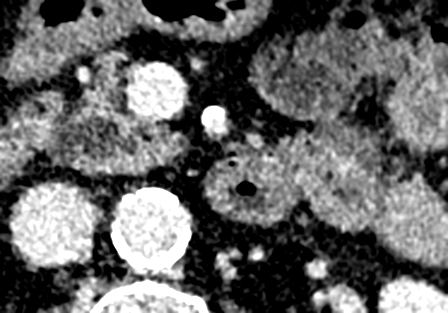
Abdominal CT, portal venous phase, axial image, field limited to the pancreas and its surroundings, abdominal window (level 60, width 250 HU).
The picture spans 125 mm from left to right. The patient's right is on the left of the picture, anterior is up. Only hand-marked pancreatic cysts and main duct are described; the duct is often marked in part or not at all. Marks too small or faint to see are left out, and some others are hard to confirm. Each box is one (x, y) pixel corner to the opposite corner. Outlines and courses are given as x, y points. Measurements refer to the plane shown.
This slice shows a cyst in the pancreas, about 22 x 13 mm. Its attenuation is about 20 HU; the surrounding tissue measures about 75 HU. Position of the cyst: (60, 113) to (136, 160).